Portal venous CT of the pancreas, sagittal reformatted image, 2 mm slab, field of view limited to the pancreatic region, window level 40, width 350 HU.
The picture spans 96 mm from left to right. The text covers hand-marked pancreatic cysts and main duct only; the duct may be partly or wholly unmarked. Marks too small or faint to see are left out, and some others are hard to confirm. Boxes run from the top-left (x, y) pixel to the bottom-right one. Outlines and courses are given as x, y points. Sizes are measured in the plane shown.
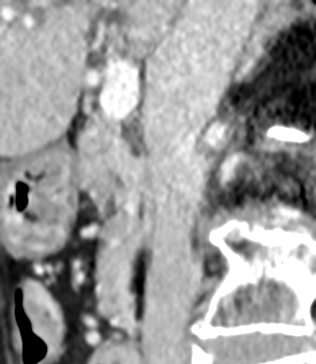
FINDINGS: Pancreatic cyst, about 10 x 6 mm in this plane. Its attenuation is about 30 HU; the surrounding tissue measures about 125 HU. Position of the cyst: (121, 122) to (143, 153).
IMPRESSION: 10 mm cyst in the pancreas.